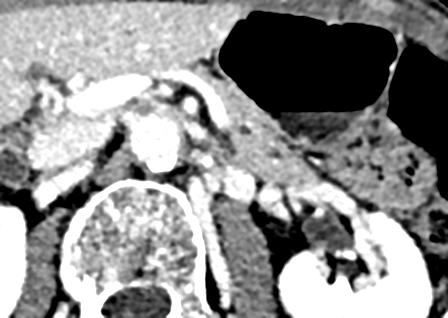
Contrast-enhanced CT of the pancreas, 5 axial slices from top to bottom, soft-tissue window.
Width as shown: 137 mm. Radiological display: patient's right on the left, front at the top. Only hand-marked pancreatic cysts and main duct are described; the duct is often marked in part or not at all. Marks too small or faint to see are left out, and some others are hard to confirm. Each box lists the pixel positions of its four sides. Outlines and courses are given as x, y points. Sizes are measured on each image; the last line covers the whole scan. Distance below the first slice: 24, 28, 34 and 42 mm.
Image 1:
This slice shows a cyst in the pancreas, about 4 mm. The main duct crosses this plane, about 2 mm in caliber. Cyst: (243, 130). Main duct: (275, 153).
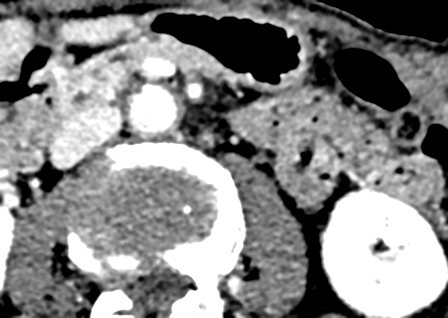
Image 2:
This slice shows a cyst in the pancreas, about 5 mm. The main pancreatic duct is cut across, about 3 mm in diameter. Cyst at left=129, top=71, right=144, bottom=83. Main duct: (120, 57).
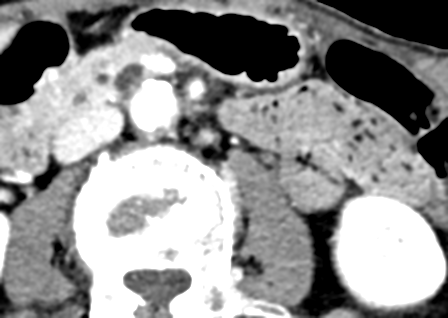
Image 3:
There is a pancreatic cyst, measuring about 10 x 5 mm on this slice. The main duct crosses this plane, about 3 mm wide. Position of the cyst: left=115, top=64, right=142, bottom=89. Position of the main duct: (101, 78).
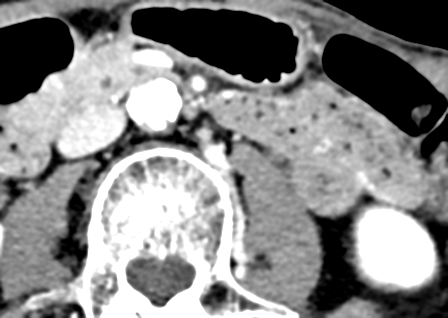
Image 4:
The main pancreatic duct is cut across, about 3 mm in diameter. Main duct: (105, 83).
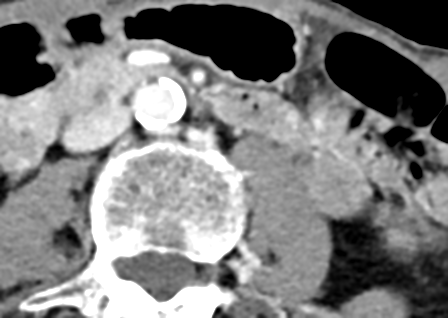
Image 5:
No pancreatic cyst is seen on this slice. The main pancreatic duct is cut across, about 3 mm in caliber. Main duct: (98, 95).
Impression: Two pancreatic cysts; the largest measures up to 16 mm. The main duct measures up to about 3 mm.